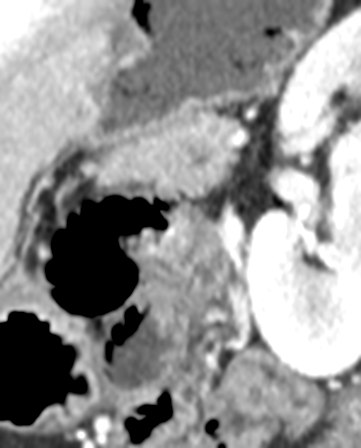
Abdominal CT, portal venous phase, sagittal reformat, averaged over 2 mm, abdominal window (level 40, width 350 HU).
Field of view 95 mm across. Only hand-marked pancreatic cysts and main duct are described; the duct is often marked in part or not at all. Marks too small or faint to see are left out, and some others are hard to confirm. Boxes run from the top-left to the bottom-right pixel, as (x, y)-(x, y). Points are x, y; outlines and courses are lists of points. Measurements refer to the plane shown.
There is a pancreatic cystic lesion, measuring about 7 by 4 mm on this plane. Position of the cyst: (190, 147)-(207, 168).